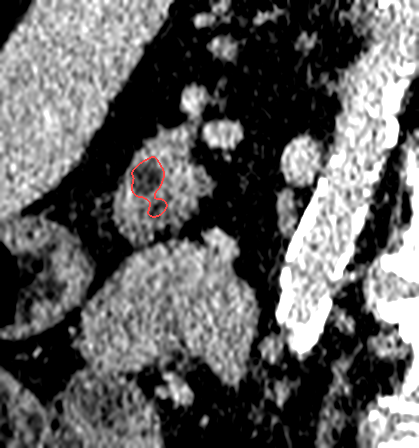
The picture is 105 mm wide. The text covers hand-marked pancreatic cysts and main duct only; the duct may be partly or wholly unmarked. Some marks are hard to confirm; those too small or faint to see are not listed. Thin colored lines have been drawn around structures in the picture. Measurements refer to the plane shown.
Portal venous phase CT of the upper abdomen, sagittal reformat, window level 70, width 220 HU.
Findings: The red outline marks a pancreatic cyst. Pancreatic cystic lesion, about 14 by 8 mm in this plane. Its attenuation is about 10 HU.
IMPRESSION: Pancreatic cystic lesion.